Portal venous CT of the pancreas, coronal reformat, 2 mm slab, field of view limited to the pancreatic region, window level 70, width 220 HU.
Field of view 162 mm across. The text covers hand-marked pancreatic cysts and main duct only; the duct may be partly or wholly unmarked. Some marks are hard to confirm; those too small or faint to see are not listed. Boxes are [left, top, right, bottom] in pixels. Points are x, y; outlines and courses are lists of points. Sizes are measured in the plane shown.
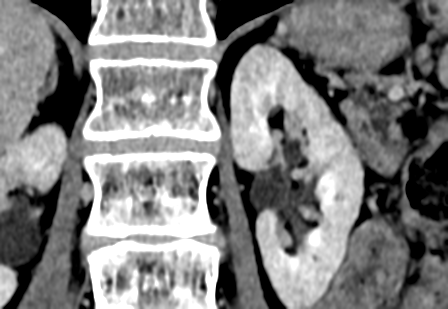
- Cysts: There is a pancreatic cystic lesion, measuring about 17 x 9 mm on this plane.
- Measurements: It measures about 5 HU.
- Position: The edge of the cyst runs through 378,114 381,114 388,121 388,137 391,141 397,141 399,143 398,151 392,147 386,149 380,142 379,137 375,132 371,131 367,133 362,129 361,125 363,123 367,124.
- Impression: 17 mm cystic lesion in the pancreas.